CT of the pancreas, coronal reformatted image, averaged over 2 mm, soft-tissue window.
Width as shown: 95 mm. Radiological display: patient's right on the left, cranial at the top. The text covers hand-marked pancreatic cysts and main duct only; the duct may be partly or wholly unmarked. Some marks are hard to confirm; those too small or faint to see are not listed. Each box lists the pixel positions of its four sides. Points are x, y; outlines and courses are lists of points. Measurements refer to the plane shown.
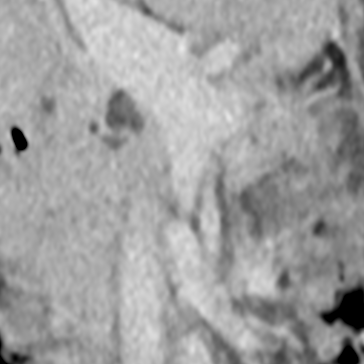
- Cysts: One pancreatic cyst appears as two separate parts on this plane. They are listed from left to right, the upper first where one lies above another. The first is about 12 x 9 mm. The second measures about 4 mm.
- Measurements: The attenuation of the first is about 25 HU.
- Main duct: The main duct crosses this plane, about 2 mm in diameter.
- Position: Outline of the first part: (118, 89) (127, 95) (139, 115) (140, 126) (138, 130) (123, 126) (111, 128) (106, 123) (108, 98). Second part at (114, 143). Main duct at (93, 127).
- Impression: Pancreatic cyst. Main pancreatic duct up to about 2 mm in this view.